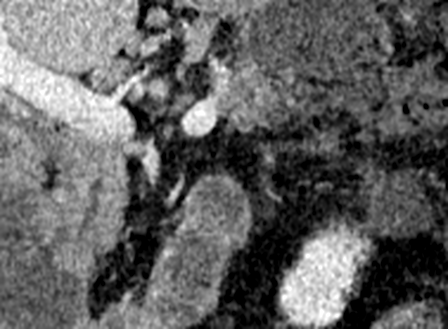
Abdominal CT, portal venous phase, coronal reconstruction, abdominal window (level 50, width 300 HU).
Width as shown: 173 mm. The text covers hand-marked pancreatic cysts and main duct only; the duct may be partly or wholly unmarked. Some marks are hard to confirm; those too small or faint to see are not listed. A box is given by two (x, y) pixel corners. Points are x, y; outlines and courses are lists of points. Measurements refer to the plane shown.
Description: This plane does not pass through a cyst. The main duct is cut in two separate segments on this plane, about 4 mm wide. The first duct segment runs through (85, 226) (94, 207) (98, 185). Second duct segment at (250, 94).
Impression: Main pancreatic duct up to about 4 mm in this view.